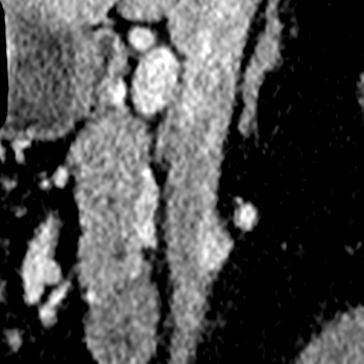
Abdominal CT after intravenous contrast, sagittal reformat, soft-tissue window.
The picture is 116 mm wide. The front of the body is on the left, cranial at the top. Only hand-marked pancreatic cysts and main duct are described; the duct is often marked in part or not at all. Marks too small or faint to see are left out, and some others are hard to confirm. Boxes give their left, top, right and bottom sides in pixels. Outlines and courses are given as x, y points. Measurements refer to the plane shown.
Findings: There is a pancreatic cyst, measuring about 6 x 4 mm on this plane. Position of the cyst: left=113, top=244, right=126, bottom=261.
Conclusion: Pancreatic cyst.